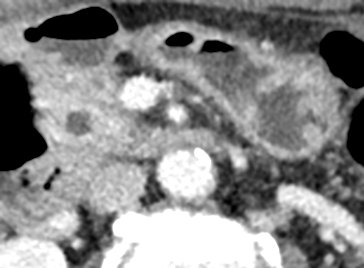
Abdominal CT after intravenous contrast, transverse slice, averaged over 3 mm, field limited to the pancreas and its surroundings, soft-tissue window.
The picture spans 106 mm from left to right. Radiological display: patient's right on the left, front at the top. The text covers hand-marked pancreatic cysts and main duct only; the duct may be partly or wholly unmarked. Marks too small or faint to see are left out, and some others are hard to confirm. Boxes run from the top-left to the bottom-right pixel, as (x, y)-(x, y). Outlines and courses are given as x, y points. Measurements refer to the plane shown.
{"cysts": "There is a pancreatic cystic lesion, measuring about 9 x 8 mm on this slice.", "measurements": "Its attenuation is about 25 HU.", "position": "Outline of the cyst: (73, 111) (85, 111) (89, 114) (91, 121) (91, 130) (89, 132) (78, 136) (70, 133) (66, 129) (66, 116).", "impression": "Pancreatic cystic lesion."}